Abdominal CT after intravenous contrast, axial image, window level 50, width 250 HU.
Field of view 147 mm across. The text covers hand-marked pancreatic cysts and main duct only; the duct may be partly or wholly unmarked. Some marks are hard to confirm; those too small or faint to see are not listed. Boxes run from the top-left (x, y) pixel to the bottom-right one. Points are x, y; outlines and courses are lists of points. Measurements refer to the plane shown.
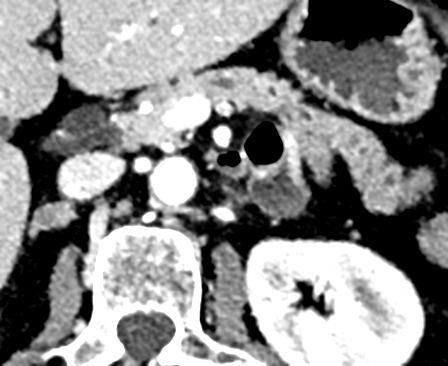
On this image: Pancreatic cyst, about 3 mm in this plane. A 7 mm stretch of the main pancreatic duct lies in the plane, about 2 mm in caliber. Position of the cyst: (272, 92). Course of the main duct: 218,82 228,83.
Summary: Cyst in the pancreas. Main duct up to about 2 mm wide where seen.